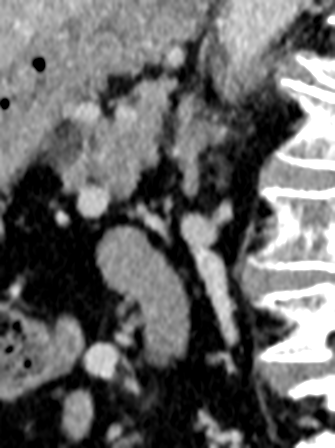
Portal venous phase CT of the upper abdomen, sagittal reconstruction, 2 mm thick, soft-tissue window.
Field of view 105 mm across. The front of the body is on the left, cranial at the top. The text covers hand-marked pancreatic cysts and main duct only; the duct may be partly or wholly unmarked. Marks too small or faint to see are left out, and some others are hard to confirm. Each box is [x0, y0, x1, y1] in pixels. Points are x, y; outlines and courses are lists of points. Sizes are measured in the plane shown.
On this image: A cystic lesion is seen in the pancreas; it measures about 15 by 9 mm here. Its attenuation is about 5 HU. The distance from it to the main pancreatic duct is about 4 mm. The main duct crosses this plane, about 3 mm in diameter. The edge of the cyst runs through 68,128 75,129 81,137 72,162 66,166 46,165 43,162 46,147 57,140. Main duct at (91, 169).
Conclusion: Pancreatic cystic lesion, up to 15 mm. Main pancreatic duct up to about 3 mm in this view.